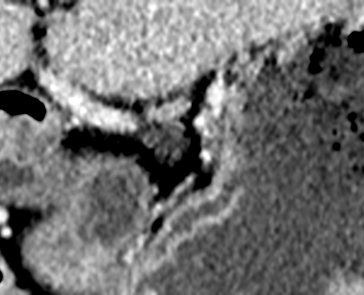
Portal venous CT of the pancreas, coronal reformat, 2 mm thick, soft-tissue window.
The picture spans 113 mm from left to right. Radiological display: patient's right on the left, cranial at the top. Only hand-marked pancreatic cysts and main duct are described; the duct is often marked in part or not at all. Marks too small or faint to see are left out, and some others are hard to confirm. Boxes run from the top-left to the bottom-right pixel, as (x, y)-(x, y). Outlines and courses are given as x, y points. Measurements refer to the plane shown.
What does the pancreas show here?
Pancreatic cystic lesion, about 13 by 9 mm in this plane. Its attenuation is about 5 HU. The edge of the cyst runs through (151, 121) (156, 121) (166, 128) (178, 130) (182, 139) (179, 146) (166, 153) (161, 153) (153, 147) (144, 136) (147, 123).